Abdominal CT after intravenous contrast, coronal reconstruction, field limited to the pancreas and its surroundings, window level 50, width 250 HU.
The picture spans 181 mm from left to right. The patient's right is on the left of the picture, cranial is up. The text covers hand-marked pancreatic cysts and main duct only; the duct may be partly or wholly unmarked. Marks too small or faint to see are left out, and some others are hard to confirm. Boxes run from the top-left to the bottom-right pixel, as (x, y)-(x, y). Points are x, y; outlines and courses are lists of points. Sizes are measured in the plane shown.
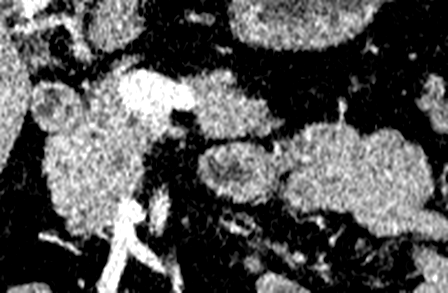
On this image: Two pancreatic cystic lesions are seen on this plane. From left to right on the picture: The first is about 6 x 4 mm. The second measures about 4 mm. The main pancreatic duct is cut across, about 3 mm in diameter. First cyst: (55, 159)-(66, 170). Second cyst at (94, 135). Position of the main duct: (130, 123).
Summary: Two pancreatic cysts in this view. Main pancreatic duct up to about 3 mm in this view.